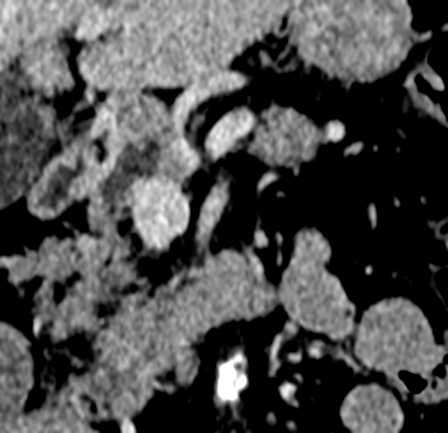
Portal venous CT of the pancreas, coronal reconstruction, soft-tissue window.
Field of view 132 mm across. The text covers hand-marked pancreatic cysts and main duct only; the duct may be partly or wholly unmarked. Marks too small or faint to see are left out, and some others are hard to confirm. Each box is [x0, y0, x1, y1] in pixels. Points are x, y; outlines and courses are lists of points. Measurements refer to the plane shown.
A cystic lesion is seen in the pancreas; it measures about 2.2 x 1.0 cm here. Its attenuation is about 20 HU. Outline of the cyst: 150,140 156,143 159,153 159,158 155,166 138,175 127,186 122,197 114,198 103,194 101,187 106,177 114,168 116,160 126,148 129,145 133,145 142,149.